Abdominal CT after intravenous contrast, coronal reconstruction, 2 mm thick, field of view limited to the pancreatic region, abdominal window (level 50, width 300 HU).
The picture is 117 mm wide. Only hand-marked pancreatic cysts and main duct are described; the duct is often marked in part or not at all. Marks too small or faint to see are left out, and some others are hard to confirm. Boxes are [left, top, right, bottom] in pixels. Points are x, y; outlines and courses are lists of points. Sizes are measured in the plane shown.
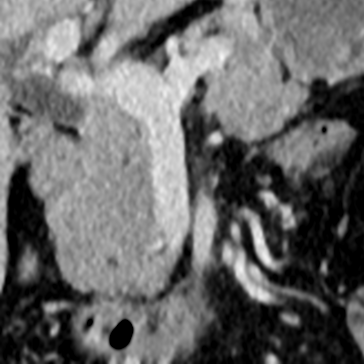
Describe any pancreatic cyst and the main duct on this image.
This plane shows a cystic lesion in the pancreas, about 4 mm. The main pancreatic duct is cut across, about 3 mm in caliber. Cyst: (111, 261). Main duct: (125, 162).